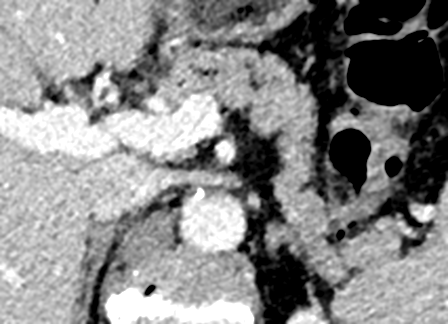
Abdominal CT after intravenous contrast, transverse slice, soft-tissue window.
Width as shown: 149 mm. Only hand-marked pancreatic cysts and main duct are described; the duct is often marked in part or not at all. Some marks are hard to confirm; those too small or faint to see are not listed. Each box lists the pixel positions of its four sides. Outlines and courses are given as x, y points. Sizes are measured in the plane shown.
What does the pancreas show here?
This slice shows a cyst in the pancreas, about 6 by 3 mm. Cyst: left=197, top=69, right=215, bottom=76.